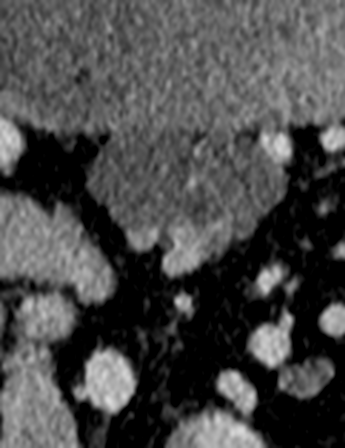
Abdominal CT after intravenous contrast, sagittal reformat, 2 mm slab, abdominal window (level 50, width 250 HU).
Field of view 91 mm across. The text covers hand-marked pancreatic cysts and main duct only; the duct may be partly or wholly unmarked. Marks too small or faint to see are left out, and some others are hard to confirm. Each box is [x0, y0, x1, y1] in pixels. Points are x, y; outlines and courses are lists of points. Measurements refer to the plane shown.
- Cysts: A cystic lesion is seen in the pancreas; it measures about 53 by 33 mm here.
- Measurements: It measures about 5 HU.
- Position: Position of the cyst: [88, 123, 287, 256].
- Impression: Pancreatic cystic lesion, up to 53 mm.